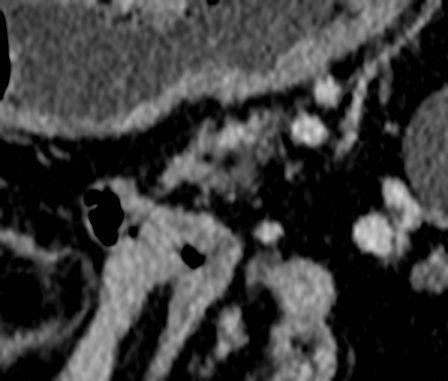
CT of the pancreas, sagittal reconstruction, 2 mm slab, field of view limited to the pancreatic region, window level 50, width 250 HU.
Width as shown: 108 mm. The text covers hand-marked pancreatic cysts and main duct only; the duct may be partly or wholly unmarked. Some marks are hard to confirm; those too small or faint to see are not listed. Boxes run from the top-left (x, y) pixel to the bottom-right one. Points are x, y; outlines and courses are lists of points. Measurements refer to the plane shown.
FINDINGS: There is a pancreatic cystic lesion, measuring about 8 x 5 mm on this plane. Cyst: (231, 163) to (252, 194).
IMPRESSION: Pancreatic cystic lesion.